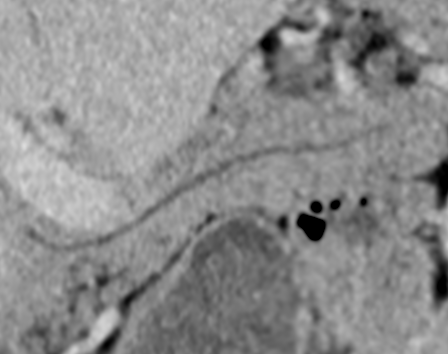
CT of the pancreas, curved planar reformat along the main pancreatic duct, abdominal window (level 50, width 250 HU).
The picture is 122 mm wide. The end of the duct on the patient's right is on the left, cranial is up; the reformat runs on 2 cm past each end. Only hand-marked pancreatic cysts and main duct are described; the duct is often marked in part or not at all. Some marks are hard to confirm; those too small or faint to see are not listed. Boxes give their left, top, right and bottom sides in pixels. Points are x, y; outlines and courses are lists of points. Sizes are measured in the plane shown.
Findings: The longest visible stretch of the main duct spans about 30 mm, with three further segments on this reformat; it is about 2 mm in diameter. Course of the first duct segment: (72, 247) (102, 240) (127, 227). The second duct segment runs through (141, 219) (166, 200) (183, 188) (210, 172). Course of the third duct segment: (223, 167) (252, 156) (293, 150) (325, 146). Course of the fourth duct segment: (343, 143) (350, 139).
Conclusion: Main duct up to about 2 mm wide where seen.